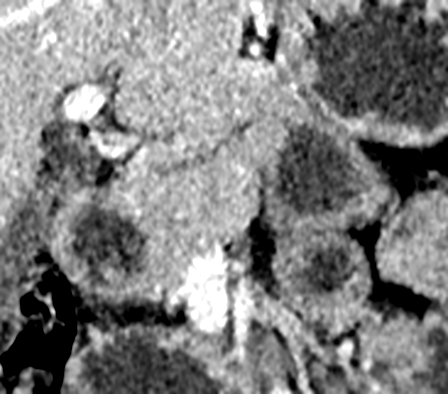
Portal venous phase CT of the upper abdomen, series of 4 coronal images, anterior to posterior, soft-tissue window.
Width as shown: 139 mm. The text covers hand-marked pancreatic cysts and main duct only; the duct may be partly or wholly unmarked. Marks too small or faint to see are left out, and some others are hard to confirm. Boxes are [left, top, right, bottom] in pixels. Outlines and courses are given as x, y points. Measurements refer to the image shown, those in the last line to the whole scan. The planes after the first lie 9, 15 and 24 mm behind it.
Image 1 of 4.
This plane does not pass through a cyst. The main duct is cut in four separate segments on this plane, about 3 mm wide. First duct segment: (163, 174). The second duct segment runs through 177,167 202,159. Position of the third duct segment: (224, 141). Course of the fourth duct segment: 234,131 256,120.
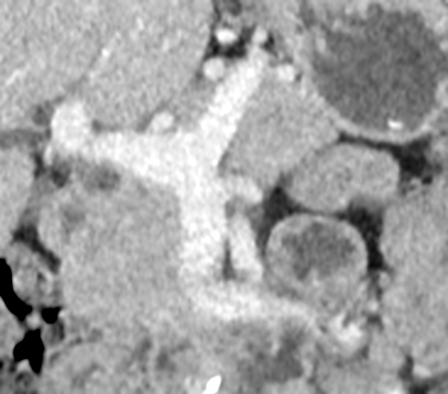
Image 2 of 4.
The main duct crosses this plane, about 3 mm wide. Main duct at (143, 191).
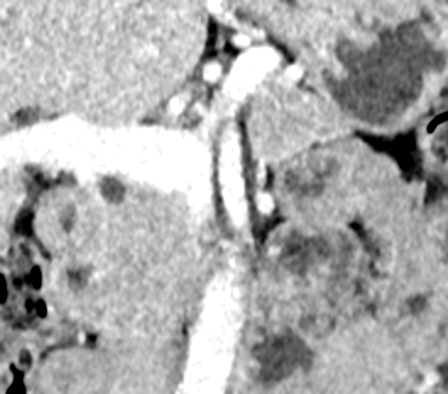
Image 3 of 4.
There is a pancreatic cystic lesion, measuring about 9 x 7 mm on this plane. Its attenuation is about 15 HU; the surrounding tissue measures about 110 HU. Cyst: [66, 265, 89, 293].
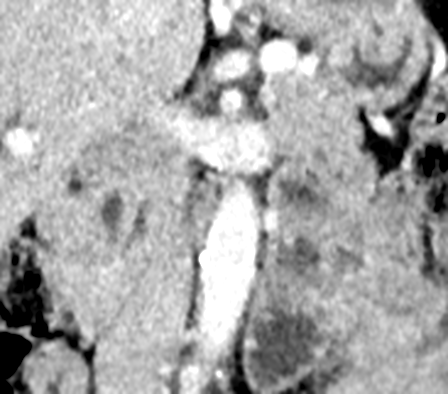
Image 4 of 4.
This plane does not pass through a cyst. The main pancreatic duct runs in this plane for about 14 mm, about 3 mm wide. The main duct runs through 128,244 140,211.
IMPRESSION: Pancreatic cystic lesion, up to 12 mm. Main pancreatic duct up to about 3 mm.